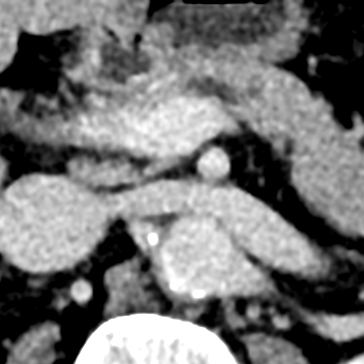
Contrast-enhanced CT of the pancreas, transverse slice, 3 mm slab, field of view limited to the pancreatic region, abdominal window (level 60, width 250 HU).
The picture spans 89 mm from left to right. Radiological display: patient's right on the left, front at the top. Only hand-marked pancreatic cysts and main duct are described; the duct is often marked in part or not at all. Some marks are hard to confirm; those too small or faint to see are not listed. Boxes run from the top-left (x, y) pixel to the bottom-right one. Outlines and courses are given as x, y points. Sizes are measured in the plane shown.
Description: There is a pancreatic cystic lesion, measuring about 3 mm on this slice. The main duct crosses this plane, about 5 mm wide. Position of the cyst: (252, 91). Position of the main duct: (207, 86).
IMPRESSION: Pancreatic cystic lesion. Main duct up to about 5 mm wide where seen.